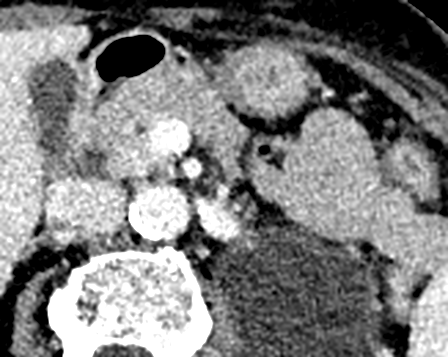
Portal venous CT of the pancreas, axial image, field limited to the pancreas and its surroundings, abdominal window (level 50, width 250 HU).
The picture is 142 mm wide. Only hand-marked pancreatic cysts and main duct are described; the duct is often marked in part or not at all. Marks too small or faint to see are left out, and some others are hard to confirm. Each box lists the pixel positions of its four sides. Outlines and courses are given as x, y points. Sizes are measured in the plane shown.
This slice does not pass through a cyst. The main pancreatic duct is cut across, about 3 mm wide. Main duct: (139, 128).